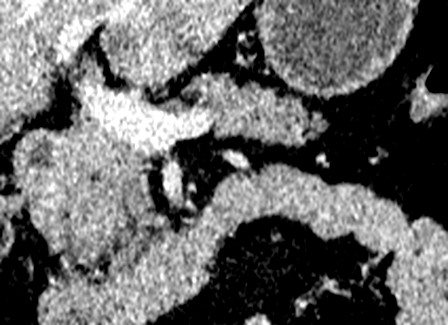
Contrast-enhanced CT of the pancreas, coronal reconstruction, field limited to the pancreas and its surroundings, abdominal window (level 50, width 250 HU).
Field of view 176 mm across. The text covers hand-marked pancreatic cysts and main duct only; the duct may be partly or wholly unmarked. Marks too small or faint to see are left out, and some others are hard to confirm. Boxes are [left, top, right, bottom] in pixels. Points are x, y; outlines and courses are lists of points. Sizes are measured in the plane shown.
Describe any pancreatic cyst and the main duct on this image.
This plane shows a cyst in the pancreas, about 4 mm. Cyst at (94, 177).